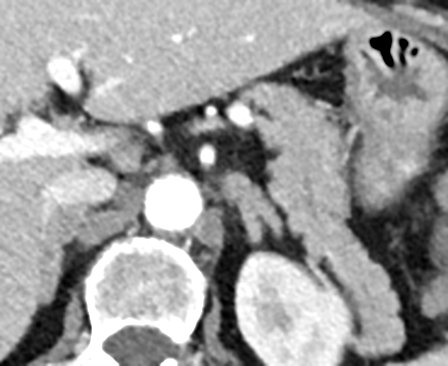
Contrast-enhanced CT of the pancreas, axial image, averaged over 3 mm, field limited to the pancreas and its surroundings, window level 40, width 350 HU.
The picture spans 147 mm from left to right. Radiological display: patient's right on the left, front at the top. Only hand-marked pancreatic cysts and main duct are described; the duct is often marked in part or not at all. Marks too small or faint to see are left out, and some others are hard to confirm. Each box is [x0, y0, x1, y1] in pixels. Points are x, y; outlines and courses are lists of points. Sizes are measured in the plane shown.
This slice does not pass through a cyst. The main pancreatic duct meets this plane in two places, about 3 mm in diameter. Course of the first duct segment: 310,202 314,213. Second duct segment at (364, 287).